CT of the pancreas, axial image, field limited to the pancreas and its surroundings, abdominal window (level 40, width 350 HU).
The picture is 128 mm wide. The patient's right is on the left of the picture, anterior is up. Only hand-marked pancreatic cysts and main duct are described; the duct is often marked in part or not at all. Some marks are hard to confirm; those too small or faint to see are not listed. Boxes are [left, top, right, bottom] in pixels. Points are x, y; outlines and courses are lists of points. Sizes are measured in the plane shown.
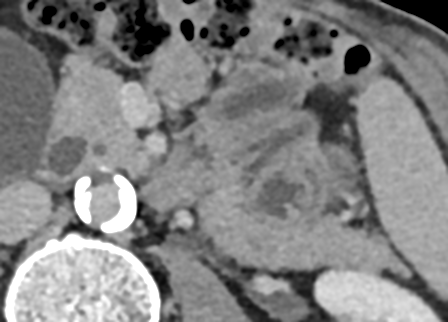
- Main duct: The main duct is cut in two separate segments on this slice, about 3 mm in diameter.
- Position: First duct segment: (99, 149). Position of the second duct segment: (257, 246).
- Impression: Main duct up to about 3 mm wide where seen.